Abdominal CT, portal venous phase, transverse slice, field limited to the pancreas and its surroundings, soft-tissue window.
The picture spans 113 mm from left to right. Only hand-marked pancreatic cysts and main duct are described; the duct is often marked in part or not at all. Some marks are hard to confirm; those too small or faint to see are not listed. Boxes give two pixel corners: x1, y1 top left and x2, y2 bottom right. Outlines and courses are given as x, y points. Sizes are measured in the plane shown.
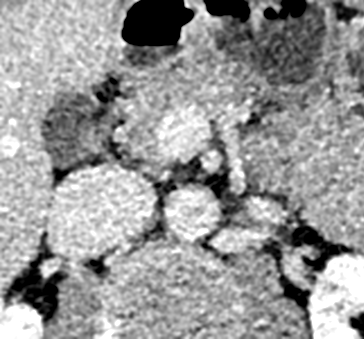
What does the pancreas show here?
The main duct crosses this plane, about 3 mm in diameter. Main duct at (167, 99).